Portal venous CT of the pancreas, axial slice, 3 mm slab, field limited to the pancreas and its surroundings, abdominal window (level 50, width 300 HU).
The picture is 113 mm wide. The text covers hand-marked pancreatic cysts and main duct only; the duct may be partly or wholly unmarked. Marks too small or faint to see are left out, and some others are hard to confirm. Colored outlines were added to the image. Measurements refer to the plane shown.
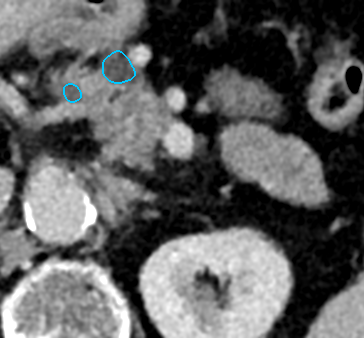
The structures outlined in blue are cystic lesions of the pancreas. There are two pancreatic cysts in view. They are listed from left to right on the picture. The first is about 6 by 5 mm. The second measures about 10 by 9 mm. The attenuation of the second is about 5 HU; the surrounding tissue measures about 45 HU.